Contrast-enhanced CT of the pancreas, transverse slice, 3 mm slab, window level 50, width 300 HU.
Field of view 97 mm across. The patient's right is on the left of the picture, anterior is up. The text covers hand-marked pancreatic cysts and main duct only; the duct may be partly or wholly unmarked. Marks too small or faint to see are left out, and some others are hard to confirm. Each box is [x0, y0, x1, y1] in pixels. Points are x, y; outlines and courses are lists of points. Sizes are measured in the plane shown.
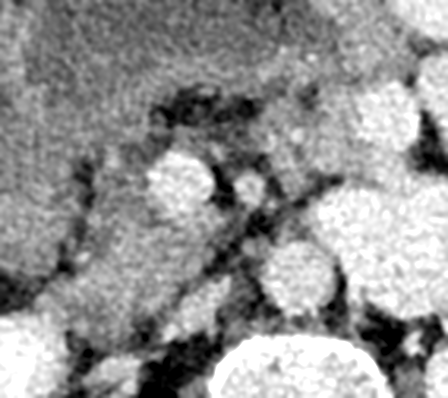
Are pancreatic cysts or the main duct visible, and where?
A single pancreatic lesion appears as two separate cystic areas that join on other planes. They are listed from left to right on the picture. The first measures about 9 by 5 mm. The second measures about 6 by 5 mm. The first and second lie within 3 mm of each other; together they span about 17 x 6 mm. Position of the first part: [104, 174, 126, 213]. Second part at [122, 143, 148, 164].